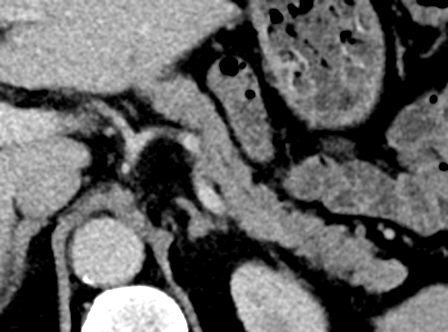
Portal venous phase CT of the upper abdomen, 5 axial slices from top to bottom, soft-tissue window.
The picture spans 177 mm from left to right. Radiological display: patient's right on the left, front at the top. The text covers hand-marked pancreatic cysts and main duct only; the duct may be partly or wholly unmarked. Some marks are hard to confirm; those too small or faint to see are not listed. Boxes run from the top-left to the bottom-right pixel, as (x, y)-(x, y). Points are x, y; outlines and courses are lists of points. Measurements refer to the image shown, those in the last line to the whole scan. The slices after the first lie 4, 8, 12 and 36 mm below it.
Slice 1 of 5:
The main pancreatic duct meets this plane in two places, about 3 mm in diameter. Position of the first duct segment: (226, 164). Course of the second duct segment: (238, 182) (252, 200).
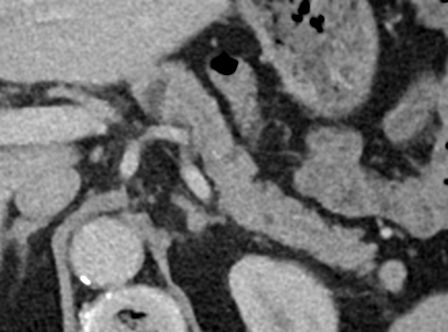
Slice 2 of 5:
There is a pancreatic cystic lesion, measuring about 17 x 9 mm on this slice. It measures about 5 HU. The main duct is cut in two separate segments on this slice, about 3 mm in caliber. Cyst: (144, 79)-(168, 120). First duct segment: (189, 101). Second duct segment: (207, 119).
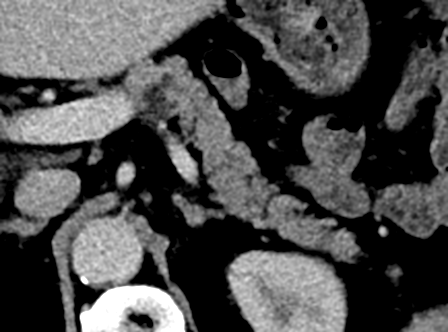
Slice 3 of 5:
This slice shows a cystic lesion in the pancreas, about 20 by 14 mm. The main duct crosses this plane, about 2 mm in diameter. Position of the cyst: (142, 73)-(175, 121). Main duct: (181, 90).
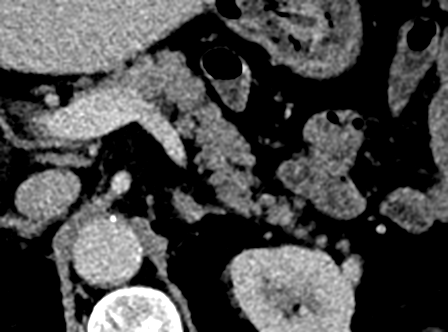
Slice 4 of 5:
There is a pancreatic cystic lesion, measuring about 11 by 6 mm on this slice. The edge of the cyst runs through (161, 93) (164, 93) (166, 101) (173, 106) (173, 112) (169, 115) (163, 114) (160, 108) (151, 99) (152, 97).
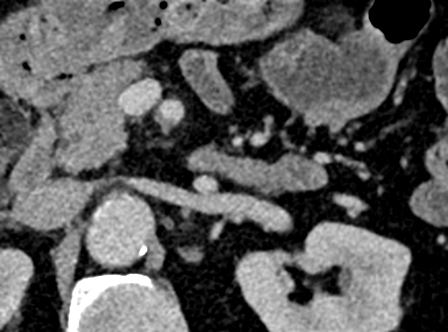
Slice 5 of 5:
This slice shows a cystic lesion in the pancreas, about 5 mm. Cyst: (82, 112)-(94, 123).
Summary: Two cystic lesions of the pancreas, the largest 22 mm. The main duct measures up to about 3 mm.